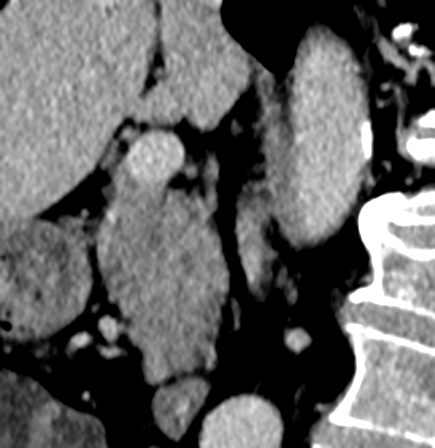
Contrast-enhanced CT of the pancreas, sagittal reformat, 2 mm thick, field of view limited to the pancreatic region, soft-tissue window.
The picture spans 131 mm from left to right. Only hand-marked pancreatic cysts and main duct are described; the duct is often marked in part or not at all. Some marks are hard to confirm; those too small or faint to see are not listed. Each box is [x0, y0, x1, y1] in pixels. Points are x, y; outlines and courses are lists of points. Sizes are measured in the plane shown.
Description: A cyst is seen in the pancreas; it measures about 5 mm here. Position of the cyst: (155, 241).
IMPRESSION: Pancreatic cyst.